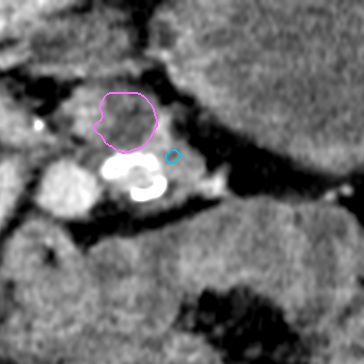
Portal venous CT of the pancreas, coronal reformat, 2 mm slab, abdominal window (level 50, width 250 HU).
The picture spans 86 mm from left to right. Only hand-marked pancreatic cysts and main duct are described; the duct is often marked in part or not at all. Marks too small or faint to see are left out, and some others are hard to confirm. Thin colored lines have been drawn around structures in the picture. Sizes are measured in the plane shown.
The pink outline marks a pancreatic cyst. The structure outlined in blue is the main pancreatic duct. Pancreatic cystic lesion, about 14 mm in this plane. Its attenuation is about 20 HU. The main pancreatic duct is cut across, about 2 mm in diameter.